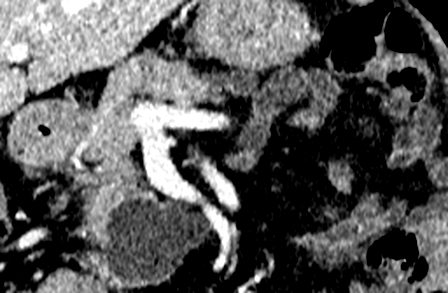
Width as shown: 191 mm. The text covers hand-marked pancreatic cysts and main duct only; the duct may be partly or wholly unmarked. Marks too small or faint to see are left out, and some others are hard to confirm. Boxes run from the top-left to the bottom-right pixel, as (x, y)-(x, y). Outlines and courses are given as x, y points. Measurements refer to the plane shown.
Contrast-enhanced CT of the pancreas, coronal reformat, averaged over 2 mm, abdominal window (level 60, width 250 HU).
FINDINGS: A cyst is seen in the pancreas; it measures about 4.7 x 3.5 cm here. Its attenuation is about 10 HU. Cyst at (105, 202)-(210, 281).
Summary: 47 mm cyst in the pancreas.